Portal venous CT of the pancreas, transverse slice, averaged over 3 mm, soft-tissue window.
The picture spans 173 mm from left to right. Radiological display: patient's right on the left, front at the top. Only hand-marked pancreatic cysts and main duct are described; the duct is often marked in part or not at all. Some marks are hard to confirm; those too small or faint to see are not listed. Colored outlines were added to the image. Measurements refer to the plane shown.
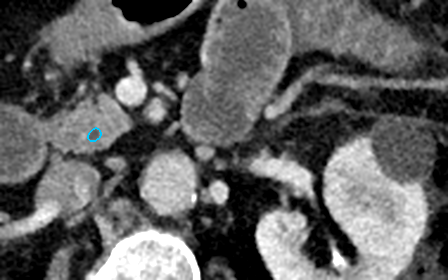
Findings: The structure outlined in blue is the main pancreatic duct. No pancreatic cyst is seen on this slice. The main duct crosses this plane, about 4 mm in diameter.
Impression: Main pancreatic duct up to about 4 mm in this view.